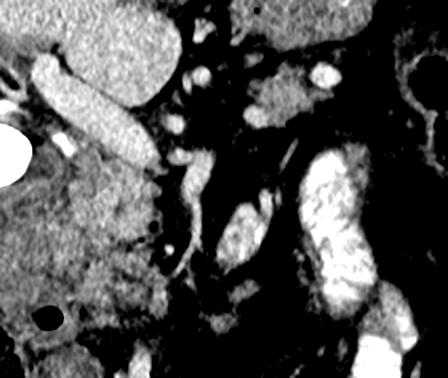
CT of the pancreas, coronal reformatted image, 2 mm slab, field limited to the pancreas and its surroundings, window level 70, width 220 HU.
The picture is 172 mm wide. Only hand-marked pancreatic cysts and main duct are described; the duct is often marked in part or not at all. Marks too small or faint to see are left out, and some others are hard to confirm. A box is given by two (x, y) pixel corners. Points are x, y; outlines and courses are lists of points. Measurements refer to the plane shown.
Description: No pancreatic cyst is seen on this plane. The main pancreatic duct is cut across, about 3 mm in caliber. Main duct at (120, 206).
Conclusion: Main pancreatic duct up to about 3 mm in this view.